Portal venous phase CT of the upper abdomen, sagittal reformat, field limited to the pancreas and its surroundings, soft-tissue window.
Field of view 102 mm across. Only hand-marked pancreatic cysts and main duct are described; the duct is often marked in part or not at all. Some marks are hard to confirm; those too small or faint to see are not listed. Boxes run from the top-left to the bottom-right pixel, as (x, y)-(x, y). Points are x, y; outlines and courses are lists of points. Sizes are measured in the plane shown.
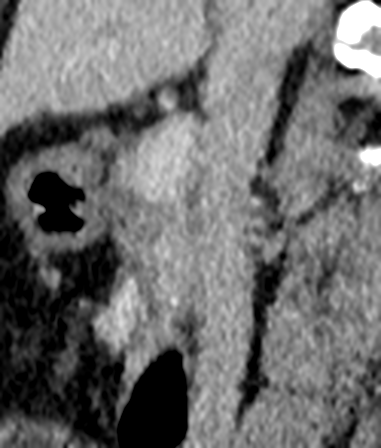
- Cysts: Pancreatic cyst, about 5 mm in this plane.
- Main duct: The main duct crosses this plane, about 2 mm in diameter.
- Position: Position of the cyst: (152, 312). Main duct: (133, 202).
- Impression: 5 mm cyst in the pancreas. Main duct up to about 2 mm wide where seen.